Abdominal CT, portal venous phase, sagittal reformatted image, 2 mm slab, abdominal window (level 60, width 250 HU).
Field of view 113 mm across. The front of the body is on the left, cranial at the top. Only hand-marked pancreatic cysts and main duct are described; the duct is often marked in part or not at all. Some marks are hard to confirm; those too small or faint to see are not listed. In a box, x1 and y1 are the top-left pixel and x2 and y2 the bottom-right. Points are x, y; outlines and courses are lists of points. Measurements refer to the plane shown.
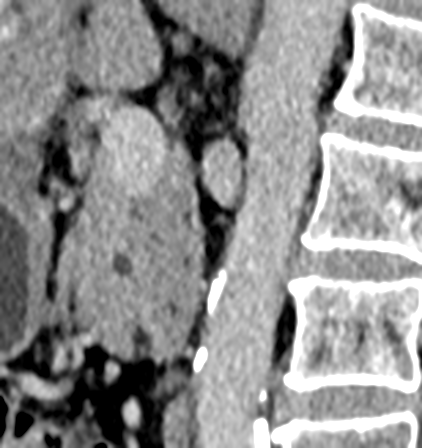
On this image: No pancreatic cyst is seen on this plane. The main pancreatic duct is cut across, about 4 mm in caliber. Main duct at (122, 265).
Summary: Main pancreatic duct up to about 4 mm in this view.